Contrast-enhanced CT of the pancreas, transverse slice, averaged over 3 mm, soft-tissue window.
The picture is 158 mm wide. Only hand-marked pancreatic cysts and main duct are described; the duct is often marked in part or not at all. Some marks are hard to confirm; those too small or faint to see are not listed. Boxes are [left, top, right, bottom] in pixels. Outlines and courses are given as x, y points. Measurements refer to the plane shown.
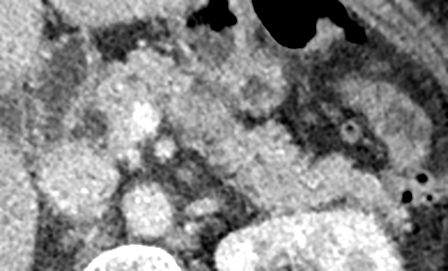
This slice does not pass through a cyst. The main pancreatic duct meets this plane in three places, about 3 mm wide. First duct segment: (133, 77). Position of the second duct segment: (258, 158). The third duct segment runs through 301,182 321,185.